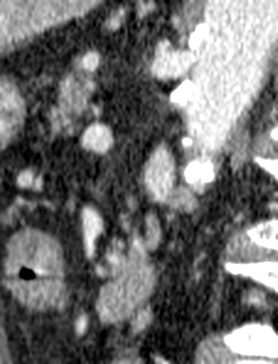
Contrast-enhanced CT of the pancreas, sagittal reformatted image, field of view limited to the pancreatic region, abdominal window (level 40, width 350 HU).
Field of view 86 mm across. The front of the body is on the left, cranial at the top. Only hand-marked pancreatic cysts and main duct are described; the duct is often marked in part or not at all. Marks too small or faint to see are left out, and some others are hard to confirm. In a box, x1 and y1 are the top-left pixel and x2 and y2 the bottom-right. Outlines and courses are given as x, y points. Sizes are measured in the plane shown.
Findings: This plane shows a cystic lesion in the pancreas, about 3 mm. Cyst at (71, 115).
Summary: Cystic lesion in the pancreas.